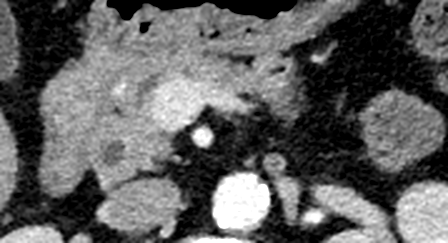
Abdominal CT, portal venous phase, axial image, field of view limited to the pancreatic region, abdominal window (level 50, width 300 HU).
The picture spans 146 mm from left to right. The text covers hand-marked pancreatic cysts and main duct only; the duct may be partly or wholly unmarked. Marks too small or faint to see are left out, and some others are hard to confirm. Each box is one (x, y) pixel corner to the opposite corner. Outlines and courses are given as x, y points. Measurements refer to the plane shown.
{"cysts": "There is a pancreatic cyst, measuring about 4 mm on this slice.", "main duct": "A 10 mm stretch of the main pancreatic duct lies in the plane, about 3 mm in caliber.", "position": "Cyst at (118, 110). The main duct runs through 140,92 152,79.", "impression": "Cyst in the pancreas. Main pancreatic duct up to about 3 mm in this view."}